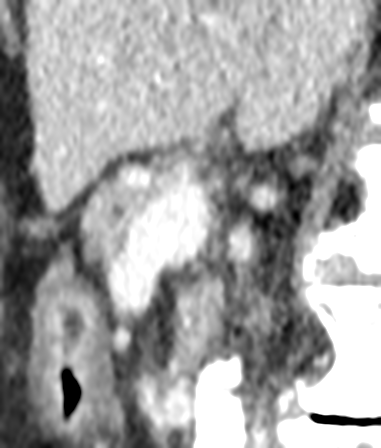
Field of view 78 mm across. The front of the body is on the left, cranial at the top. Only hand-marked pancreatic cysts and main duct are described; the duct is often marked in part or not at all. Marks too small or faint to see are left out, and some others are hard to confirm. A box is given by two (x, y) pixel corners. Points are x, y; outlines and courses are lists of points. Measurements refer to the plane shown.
Portal venous phase CT of the upper abdomen, sagittal reformatted image, 2 mm thick, window level 40, width 350 HU.
This plane does not pass through a cyst. The main pancreatic duct is cut across, about 2 mm in diameter. Main duct: (117, 213).